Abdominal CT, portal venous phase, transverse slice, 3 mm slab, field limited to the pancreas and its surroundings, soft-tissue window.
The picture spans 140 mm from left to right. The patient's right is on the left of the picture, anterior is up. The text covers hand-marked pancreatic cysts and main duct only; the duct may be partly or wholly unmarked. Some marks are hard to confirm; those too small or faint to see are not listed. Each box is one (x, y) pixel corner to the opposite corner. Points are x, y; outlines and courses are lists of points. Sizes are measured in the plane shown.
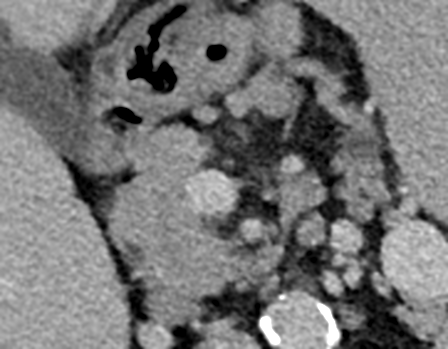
On this image: A cyst is seen in the pancreas; it measures about 12 by 8 mm here. Its attenuation is about 5 HU. Cyst: (341, 133) to (377, 158).
Conclusion: Pancreatic cyst.